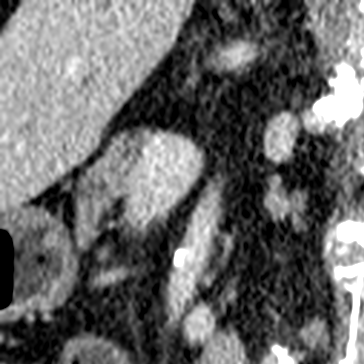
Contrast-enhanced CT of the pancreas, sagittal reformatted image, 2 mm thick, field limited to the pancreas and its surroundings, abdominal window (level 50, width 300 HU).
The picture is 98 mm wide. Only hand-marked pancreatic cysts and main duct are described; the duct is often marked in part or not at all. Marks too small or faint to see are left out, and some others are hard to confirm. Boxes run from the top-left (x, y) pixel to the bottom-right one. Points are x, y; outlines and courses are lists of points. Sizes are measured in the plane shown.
There is a pancreatic cyst, measuring about 7 x 5 mm on this plane. Cyst at (82, 178) to (106, 197).